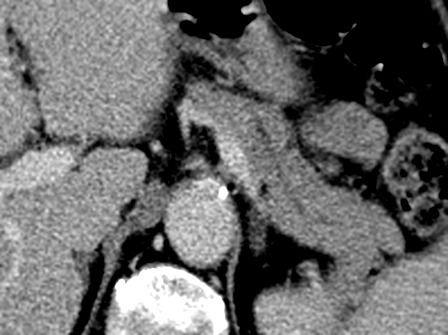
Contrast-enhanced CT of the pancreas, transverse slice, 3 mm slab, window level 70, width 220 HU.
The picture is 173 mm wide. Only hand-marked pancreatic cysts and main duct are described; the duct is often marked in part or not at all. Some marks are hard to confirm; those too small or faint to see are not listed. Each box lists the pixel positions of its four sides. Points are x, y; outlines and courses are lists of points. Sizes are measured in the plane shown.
- Cysts: This slice does not pass through a cyst.
- Main duct: The main pancreatic duct meets this plane in two places, about 2 mm wide.
- Position: Course of the first duct segment: (259, 129) (267, 139). The second duct segment runs through (297, 204) (301, 211).
- Impression: Main pancreatic duct up to about 2 mm in this view.